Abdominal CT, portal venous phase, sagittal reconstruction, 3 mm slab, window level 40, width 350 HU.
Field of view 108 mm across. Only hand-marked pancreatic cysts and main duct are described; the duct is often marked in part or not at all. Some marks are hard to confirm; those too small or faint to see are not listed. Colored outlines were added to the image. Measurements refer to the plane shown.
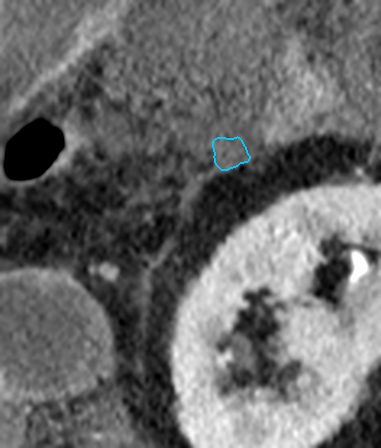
The blue outline marks the main pancreatic duct. No pancreatic cyst is seen on this plane. The main pancreatic duct is cut across, about 6 mm wide.